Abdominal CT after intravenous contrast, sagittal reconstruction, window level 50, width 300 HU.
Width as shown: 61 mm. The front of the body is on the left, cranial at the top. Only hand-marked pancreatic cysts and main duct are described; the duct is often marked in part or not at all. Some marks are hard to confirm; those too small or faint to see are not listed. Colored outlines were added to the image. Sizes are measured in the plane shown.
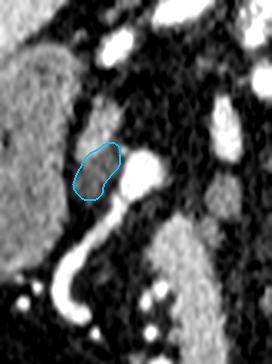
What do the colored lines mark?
The structure outlined in blue is a cystic lesion of the pancreas. A cyst is seen in the pancreas; it measures about 14 x 7 mm here. Its attenuation is about 20 HU.